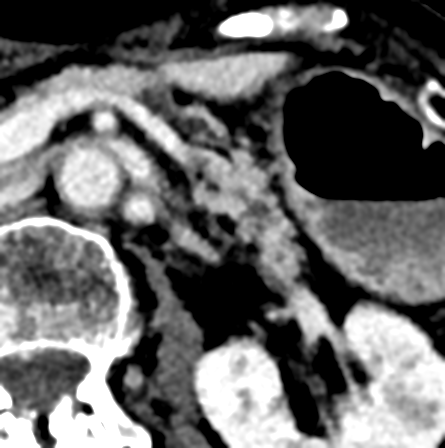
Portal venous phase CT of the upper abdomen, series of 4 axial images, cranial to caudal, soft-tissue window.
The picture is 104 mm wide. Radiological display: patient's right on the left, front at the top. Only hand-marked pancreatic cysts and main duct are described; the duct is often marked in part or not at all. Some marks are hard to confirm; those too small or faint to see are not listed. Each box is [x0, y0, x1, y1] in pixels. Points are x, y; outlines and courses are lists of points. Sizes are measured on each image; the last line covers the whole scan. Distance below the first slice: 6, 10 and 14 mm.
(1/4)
A cyst is seen in the pancreas; it measures about 8 x 4 mm here. Position of the cyst: [139, 89, 167, 113].
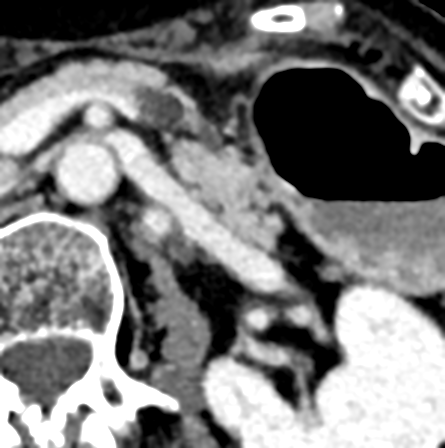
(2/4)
Pancreatic cyst, about 12 x 8 mm in this plane. The main duct is cut in two separate segments on this slice, about 3 mm in diameter. Position of the cyst: [137, 88, 184, 127]. First duct segment: (211, 142). Second duct segment: (253, 204).
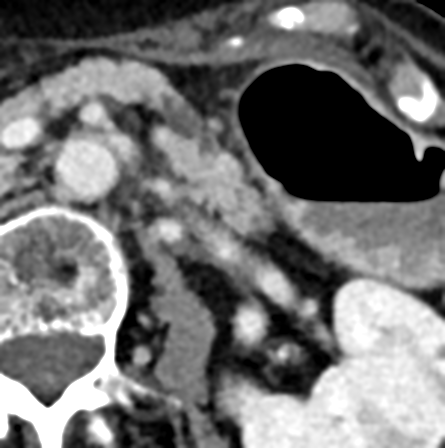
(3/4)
A cyst is seen in the pancreas; it measures about 11 by 5 mm here. Cyst: [159, 96, 194, 137].
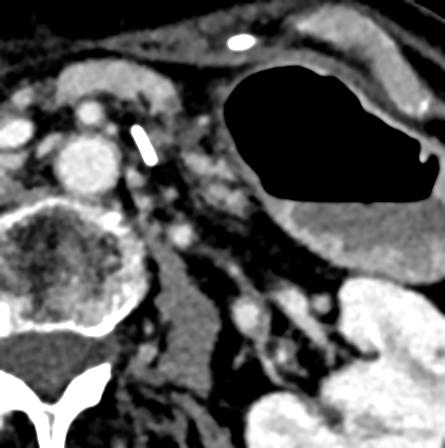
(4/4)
This slice shows a cyst in the pancreas, about 6 by 4 mm. Cyst at [171, 115, 189, 138].
IMPRESSION: The largest cyst measures up to 21 mm. The main duct measures up to about 3 mm.